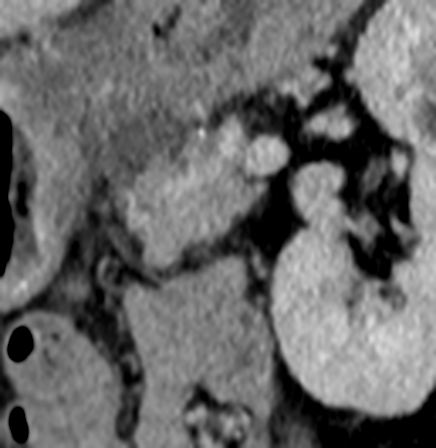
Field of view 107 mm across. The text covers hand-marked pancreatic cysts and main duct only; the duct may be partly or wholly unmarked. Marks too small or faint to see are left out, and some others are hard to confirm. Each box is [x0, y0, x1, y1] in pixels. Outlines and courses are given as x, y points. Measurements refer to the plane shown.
Abdominal CT, portal venous phase, sagittal reconstruction, 2 mm thick, field limited to the pancreas and its surroundings, soft-tissue window.
This plane does not pass through a cyst. The main duct crosses this plane, about 2 mm in caliber. Main duct: (147, 206).